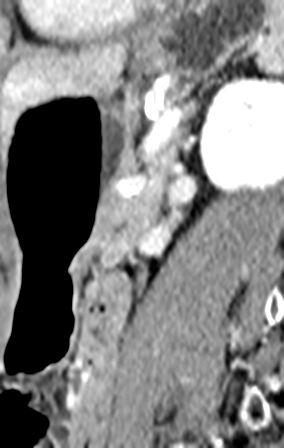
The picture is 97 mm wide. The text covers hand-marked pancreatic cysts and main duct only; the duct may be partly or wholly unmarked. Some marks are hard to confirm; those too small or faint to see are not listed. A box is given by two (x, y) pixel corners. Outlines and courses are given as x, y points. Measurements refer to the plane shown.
Contrast-enhanced CT of the pancreas, sagittal reconstruction, 2 mm slab, abdominal window (level 50, width 300 HU).
On this image: No pancreatic cyst is seen on this plane. The main pancreatic duct is cut across, about 2 mm wide. Main duct at (119, 228).
Summary: Main pancreatic duct up to about 2 mm in this view.